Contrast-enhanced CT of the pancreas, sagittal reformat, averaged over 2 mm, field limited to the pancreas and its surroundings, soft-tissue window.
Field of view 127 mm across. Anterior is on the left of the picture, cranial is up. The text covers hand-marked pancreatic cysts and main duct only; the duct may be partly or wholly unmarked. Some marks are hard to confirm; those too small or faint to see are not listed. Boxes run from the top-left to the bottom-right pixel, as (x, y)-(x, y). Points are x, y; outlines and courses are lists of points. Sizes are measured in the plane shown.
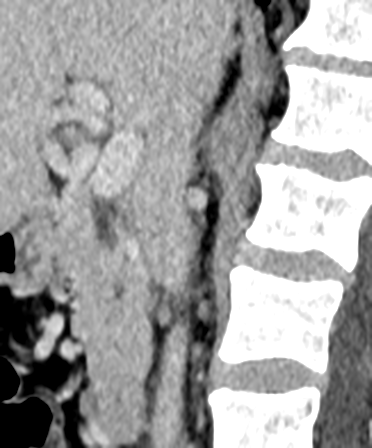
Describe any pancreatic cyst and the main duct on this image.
This plane does not pass through a cyst. The main duct crosses this plane, about 3 mm in caliber. Main duct: (118, 287).